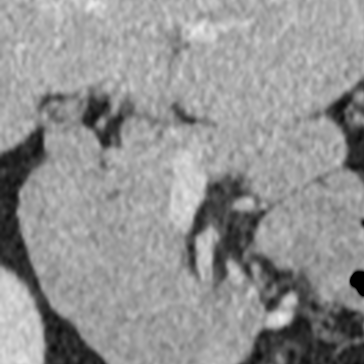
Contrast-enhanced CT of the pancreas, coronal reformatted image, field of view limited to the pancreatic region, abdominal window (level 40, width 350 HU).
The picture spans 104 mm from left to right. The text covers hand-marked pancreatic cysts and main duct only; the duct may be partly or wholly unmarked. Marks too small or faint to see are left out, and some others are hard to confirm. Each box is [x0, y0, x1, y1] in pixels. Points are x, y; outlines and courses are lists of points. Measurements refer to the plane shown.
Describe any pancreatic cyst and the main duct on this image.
There is a pancreatic cystic lesion, measuring about 4 mm on this plane. Cyst at (158, 136).